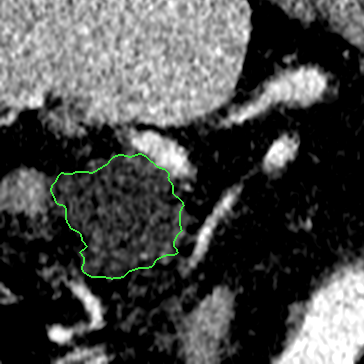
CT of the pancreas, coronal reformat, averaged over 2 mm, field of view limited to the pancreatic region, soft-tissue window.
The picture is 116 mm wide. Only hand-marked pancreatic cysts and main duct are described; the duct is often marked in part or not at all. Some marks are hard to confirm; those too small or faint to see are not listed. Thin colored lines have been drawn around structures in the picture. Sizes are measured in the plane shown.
The structure outlined in green is a cystic lesion of the pancreas. There is a pancreatic cyst, measuring about 4.5 x 4.1 cm on this plane. Its attenuation is about 5 HU.